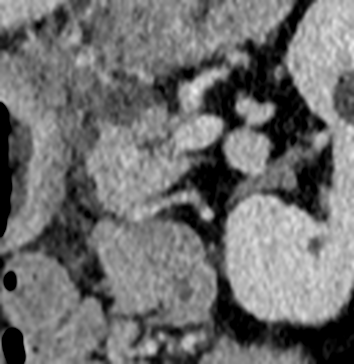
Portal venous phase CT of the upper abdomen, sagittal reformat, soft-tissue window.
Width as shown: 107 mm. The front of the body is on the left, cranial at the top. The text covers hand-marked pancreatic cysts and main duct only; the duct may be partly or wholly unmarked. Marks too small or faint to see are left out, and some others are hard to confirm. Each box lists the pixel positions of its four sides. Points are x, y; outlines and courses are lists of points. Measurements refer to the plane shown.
Description: Pancreatic cyst, about 16 x 12 mm in this plane. The main duct crosses this plane, about 3 mm wide. The edge of the cyst runs through (129, 77) (133, 77) (139, 85) (149, 87) (150, 94) (144, 101) (138, 103) (134, 107) (135, 116) (128, 124) (114, 125) (110, 122) (105, 113) (106, 103) (101, 97) (108, 89) (116, 88) (120, 80). Main duct: (103, 168).
Conclusion: Cyst in the pancreas. Main pancreatic duct up to about 3 mm in this view.